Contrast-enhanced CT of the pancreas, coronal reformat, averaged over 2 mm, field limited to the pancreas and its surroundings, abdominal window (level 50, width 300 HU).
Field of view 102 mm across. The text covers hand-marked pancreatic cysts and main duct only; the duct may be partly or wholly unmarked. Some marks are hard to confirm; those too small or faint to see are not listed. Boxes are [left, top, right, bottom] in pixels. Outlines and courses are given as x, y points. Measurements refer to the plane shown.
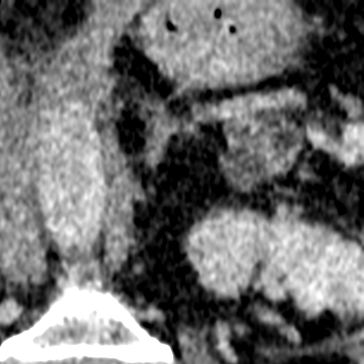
- Cysts: Two pancreatic cysts are seen on this plane. They are listed from left to right on the picture. The first is about 12 x 6 mm. The second is about 10 by 6 mm.
- Measurements: The attenuation of the second is about -20 HU.
- Position: Position of the first cyst: [223, 147, 264, 170]. Second cyst at [271, 121, 295, 155].
- Impression: Two pancreatic cysts in this view.